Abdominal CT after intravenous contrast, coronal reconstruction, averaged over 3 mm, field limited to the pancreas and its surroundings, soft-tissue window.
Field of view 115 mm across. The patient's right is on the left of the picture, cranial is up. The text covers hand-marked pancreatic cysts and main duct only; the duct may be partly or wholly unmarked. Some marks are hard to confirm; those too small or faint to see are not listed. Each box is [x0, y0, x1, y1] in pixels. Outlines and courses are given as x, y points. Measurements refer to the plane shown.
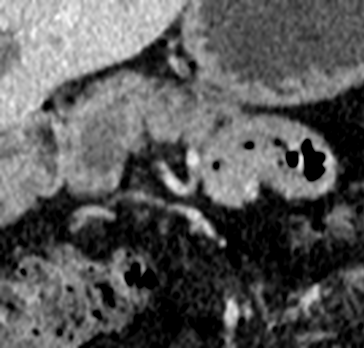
Findings: This plane shows a cyst in the pancreas, about 22 x 13 mm. Its attenuation is about 30 HU. The edge of the cyst runs through 116,113 123,115 126,128 125,132 119,137 121,147 116,152 117,160 110,165 106,174 89,174 80,159 80,151 78,147 88,118 93,114 106,115.
IMPRESSION: Pancreatic cyst.